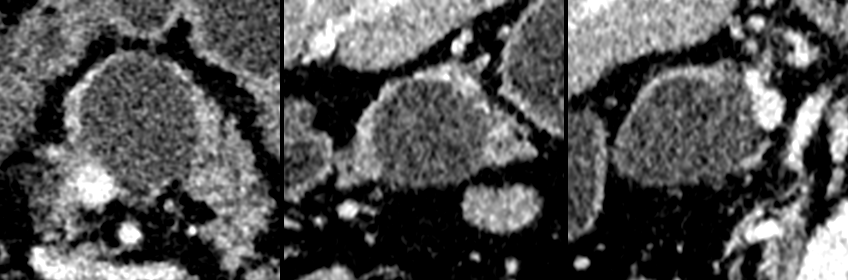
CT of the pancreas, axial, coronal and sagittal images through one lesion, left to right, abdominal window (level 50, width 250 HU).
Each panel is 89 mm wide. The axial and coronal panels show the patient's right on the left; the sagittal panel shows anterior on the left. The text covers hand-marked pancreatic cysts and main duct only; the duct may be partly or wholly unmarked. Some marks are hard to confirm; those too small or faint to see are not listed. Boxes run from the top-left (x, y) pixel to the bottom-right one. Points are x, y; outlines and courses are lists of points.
Pancreatic cystic lesion, seen in three planes. On these planes it measures about 38 mm transverse, 45 mm anteroposterior and 36 mm craniocaudal. It measures about 5 HU. Cyst on the axial panel: (80, 57) to (199, 190). Cyst on the coronal panel: (372, 79) to (488, 185). Position of the cyst on the sagittal panel: (616, 74) to (757, 188).